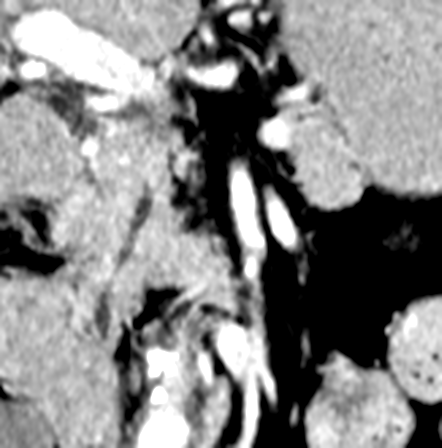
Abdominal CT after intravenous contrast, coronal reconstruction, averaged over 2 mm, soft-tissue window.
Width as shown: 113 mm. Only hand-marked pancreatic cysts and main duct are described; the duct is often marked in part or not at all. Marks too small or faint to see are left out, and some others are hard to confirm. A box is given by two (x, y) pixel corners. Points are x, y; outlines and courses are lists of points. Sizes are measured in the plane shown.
Description: The main pancreatic duct meets this plane in two places, about 4 mm wide. Course of the first duct segment: (103, 298) (103, 333). Course of the second duct segment: (124, 253) (136, 224) (147, 194).
Impression: Main duct up to about 4 mm wide where seen.